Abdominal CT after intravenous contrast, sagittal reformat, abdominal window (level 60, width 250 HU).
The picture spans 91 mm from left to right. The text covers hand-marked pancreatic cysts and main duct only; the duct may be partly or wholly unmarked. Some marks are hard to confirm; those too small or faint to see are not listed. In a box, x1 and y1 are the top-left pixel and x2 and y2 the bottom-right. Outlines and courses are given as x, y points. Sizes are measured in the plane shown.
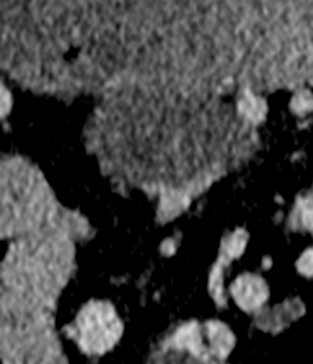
FINDINGS: There is a pancreatic cystic lesion, measuring about 5.2 x 3.0 cm on this plane. It measures about 5 HU. Position of the cyst: x1=83 y1=83 x2=261 y2=187.
IMPRESSION: 52 mm cystic lesion in the pancreas.